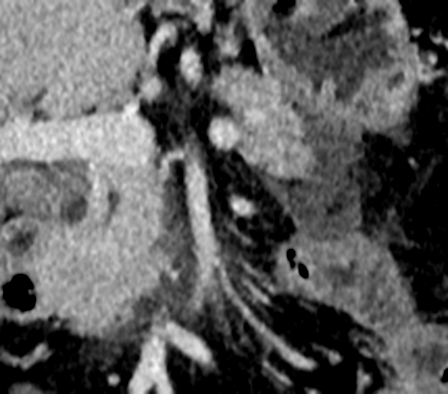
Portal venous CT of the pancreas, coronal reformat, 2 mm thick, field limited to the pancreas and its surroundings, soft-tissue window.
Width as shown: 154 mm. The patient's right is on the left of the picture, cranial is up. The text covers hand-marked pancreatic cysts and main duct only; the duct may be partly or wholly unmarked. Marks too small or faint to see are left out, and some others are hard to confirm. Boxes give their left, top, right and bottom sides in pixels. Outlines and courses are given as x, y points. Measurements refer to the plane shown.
FINDINGS: This plane does not pass through a cyst. The main duct can be followed for about 12 mm on this plane, about 4 mm in diameter. Course of the main duct: (108, 218) (112, 195).
Impression: Main pancreatic duct up to about 4 mm in this view.